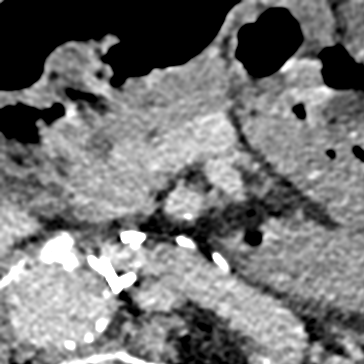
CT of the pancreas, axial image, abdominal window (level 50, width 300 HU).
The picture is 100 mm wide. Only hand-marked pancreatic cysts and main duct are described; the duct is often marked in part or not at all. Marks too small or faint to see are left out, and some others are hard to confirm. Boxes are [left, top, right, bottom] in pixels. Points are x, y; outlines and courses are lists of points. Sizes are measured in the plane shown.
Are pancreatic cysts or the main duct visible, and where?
A cyst is seen in the pancreas; it measures about 4 mm here. The distance from it to the main pancreatic duct is about 6 mm. The main pancreatic duct is cut across, about 2 mm in caliber. Position of the cyst: (148, 102). Main duct: (153, 132).